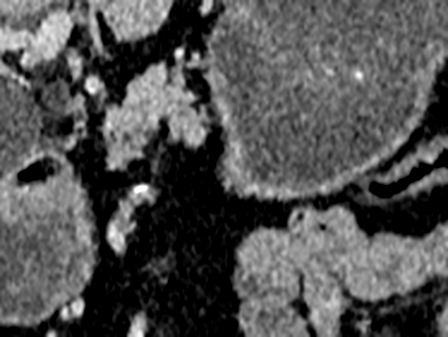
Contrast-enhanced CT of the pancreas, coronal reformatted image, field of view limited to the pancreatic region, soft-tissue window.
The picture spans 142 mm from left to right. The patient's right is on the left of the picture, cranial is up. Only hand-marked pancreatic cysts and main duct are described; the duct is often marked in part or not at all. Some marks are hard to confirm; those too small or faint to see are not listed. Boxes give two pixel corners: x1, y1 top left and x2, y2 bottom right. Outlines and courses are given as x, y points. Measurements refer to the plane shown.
- Cysts: Pancreatic cyst, about 6 by 3 mm in this plane.
- Position: Cyst at x1=122 y1=132 x2=132 y2=146.
- Impression: 6 mm cyst in the pancreas.